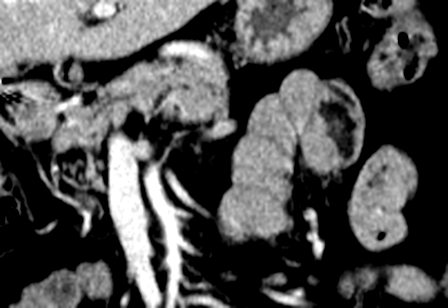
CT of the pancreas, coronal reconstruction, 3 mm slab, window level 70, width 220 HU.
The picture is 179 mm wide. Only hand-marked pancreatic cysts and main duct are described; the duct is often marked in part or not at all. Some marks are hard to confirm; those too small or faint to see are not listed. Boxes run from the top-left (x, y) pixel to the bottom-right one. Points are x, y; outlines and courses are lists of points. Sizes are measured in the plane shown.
The main duct can be followed for about 20 mm on this plane, about 3 mm in caliber. The main duct runs through 95,115 111,101 131,95.